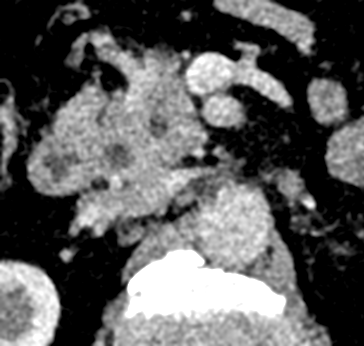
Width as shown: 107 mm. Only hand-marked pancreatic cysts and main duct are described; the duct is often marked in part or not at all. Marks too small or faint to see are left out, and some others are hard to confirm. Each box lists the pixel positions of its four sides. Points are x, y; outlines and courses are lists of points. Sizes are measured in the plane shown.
Portal venous CT of the pancreas, transverse slice, field of view limited to the pancreatic region, window level 50, width 250 HU.
- Cysts: This slice shows a cyst in the pancreas, about 6 by 3 mm.
- Position: Cyst: left=95, top=106, right=107, bottom=124.
- Impression: Pancreatic cyst.